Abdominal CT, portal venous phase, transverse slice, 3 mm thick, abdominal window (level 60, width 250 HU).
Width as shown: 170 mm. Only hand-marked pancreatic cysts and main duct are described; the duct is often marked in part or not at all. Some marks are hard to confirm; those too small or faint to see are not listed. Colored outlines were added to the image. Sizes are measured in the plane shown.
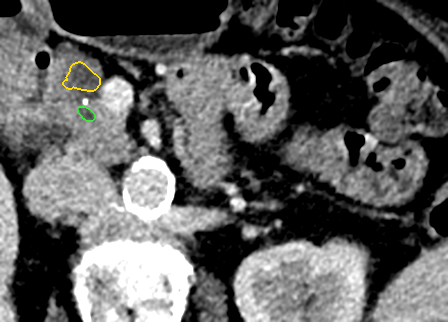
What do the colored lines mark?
The structure outlined in yellow is a cystic lesion of the pancreas. The green outline marks the main pancreatic duct. A cyst is seen in the pancreas; it measures about 14 by 10 mm here. The main pancreatic duct is cut across, about 4 mm in caliber.